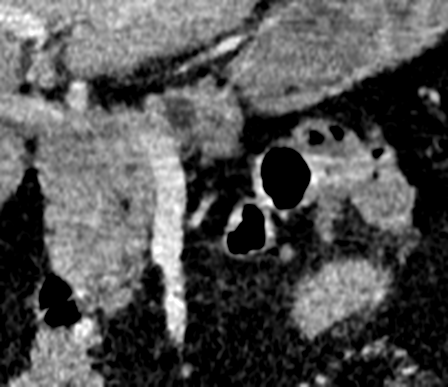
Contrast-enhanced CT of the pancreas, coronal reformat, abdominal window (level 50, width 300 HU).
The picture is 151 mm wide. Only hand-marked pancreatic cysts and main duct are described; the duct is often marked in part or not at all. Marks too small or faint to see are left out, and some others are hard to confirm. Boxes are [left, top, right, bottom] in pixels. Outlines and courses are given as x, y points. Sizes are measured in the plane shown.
There is a pancreatic cyst, measuring about 1.3 x 1.0 cm on this plane. It measures about -20 HU, against about 60 HU in the tissue around it. The main duct is cut in two separate segments on this plane, about 4 mm wide. Outline of the cyst: 179,98 185,99 193,107 196,113 191,129 188,131 174,130 163,113 165,105 169,100. First duct segment at (126, 203). Second duct segment: (216, 120).